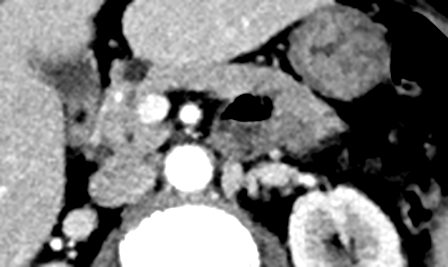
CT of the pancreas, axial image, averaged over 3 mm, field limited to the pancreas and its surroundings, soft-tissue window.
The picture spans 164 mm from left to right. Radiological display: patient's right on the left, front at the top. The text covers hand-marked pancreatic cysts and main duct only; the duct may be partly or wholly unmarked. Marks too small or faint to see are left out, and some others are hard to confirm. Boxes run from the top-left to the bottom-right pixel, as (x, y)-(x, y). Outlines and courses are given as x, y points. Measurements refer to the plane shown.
On this image: A cyst is seen in the pancreas; it measures about 12 x 9 mm here. It measures about 10 HU, against about 110 HU in the tissue around it. The main pancreatic duct meets this plane in two places, about 4 mm in diameter. Outline of the cyst: (133, 57) (149, 61) (150, 63) (145, 76) (138, 82) (131, 82) (125, 80) (123, 77) (123, 69) (128, 61). First duct segment: (132, 94). Position of the second duct segment: (129, 137).
IMPRESSION: Cyst in the pancreas. Main pancreatic duct up to about 4 mm in this view.